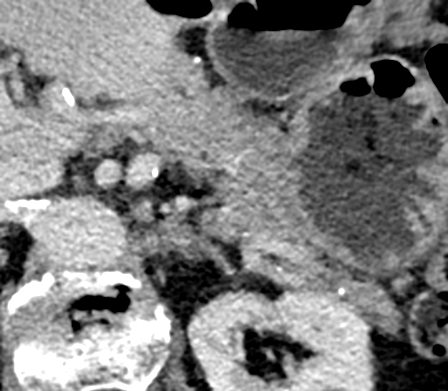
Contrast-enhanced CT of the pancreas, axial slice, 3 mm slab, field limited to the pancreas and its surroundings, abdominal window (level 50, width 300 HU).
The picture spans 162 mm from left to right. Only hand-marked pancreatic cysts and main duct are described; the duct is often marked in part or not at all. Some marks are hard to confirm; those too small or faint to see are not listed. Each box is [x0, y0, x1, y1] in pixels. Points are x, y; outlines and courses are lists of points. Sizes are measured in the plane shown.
Findings: No pancreatic cyst is seen on this slice. The main duct crosses this plane, about 2 mm in caliber. Main duct at (181, 91).
IMPRESSION: Main pancreatic duct up to about 2 mm in this view.